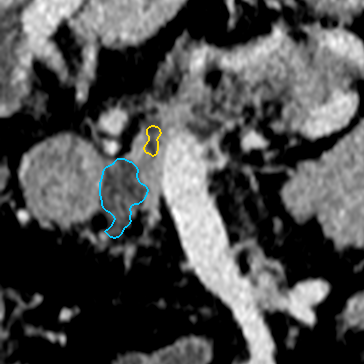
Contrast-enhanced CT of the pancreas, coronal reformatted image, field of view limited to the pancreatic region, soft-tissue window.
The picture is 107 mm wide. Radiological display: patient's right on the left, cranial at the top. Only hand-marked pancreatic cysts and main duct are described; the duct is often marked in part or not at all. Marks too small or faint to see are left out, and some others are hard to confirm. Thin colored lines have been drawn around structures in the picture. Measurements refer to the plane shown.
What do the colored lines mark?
The structure outlined in blue is a cystic lesion of the pancreas. The yellow outline marks the main pancreatic duct. Pancreatic cyst, about 23 x 14 mm in this plane. It measures about 10 HU. The main pancreatic duct is cut across, about 4 mm wide.